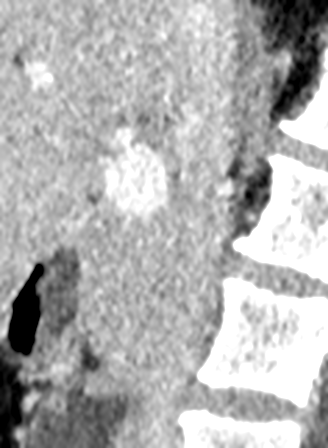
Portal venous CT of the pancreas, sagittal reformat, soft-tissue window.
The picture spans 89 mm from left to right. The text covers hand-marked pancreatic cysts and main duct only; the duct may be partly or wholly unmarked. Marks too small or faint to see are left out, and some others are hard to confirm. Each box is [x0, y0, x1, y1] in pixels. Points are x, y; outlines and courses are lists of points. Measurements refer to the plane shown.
No pancreatic cyst is seen on this plane. The main duct crosses this plane, about 3 mm wide. Position of the main duct: (90, 198).